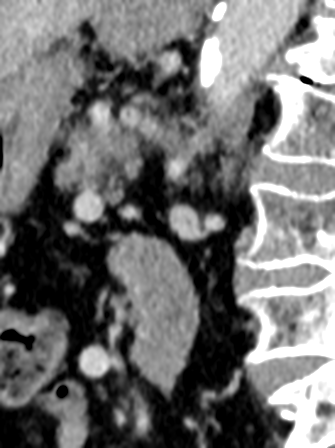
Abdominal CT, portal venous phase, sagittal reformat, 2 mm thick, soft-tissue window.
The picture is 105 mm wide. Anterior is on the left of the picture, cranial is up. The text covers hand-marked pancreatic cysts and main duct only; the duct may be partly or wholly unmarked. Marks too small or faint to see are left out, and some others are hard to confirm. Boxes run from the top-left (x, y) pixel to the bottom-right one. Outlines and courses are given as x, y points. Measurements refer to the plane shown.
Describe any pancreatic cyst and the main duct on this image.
The main pancreatic duct is cut across, about 2 mm in caliber. Main duct at (80, 170).